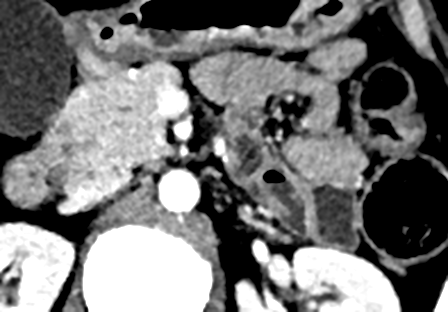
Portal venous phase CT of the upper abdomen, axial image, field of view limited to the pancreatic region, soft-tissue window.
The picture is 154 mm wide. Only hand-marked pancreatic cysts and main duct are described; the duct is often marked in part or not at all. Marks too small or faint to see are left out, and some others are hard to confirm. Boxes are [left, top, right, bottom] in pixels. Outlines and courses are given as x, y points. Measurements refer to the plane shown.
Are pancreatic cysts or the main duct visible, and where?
No pancreatic cyst is seen on this slice. The main pancreatic duct is cut across, about 2 mm wide. Main duct at (126, 108).